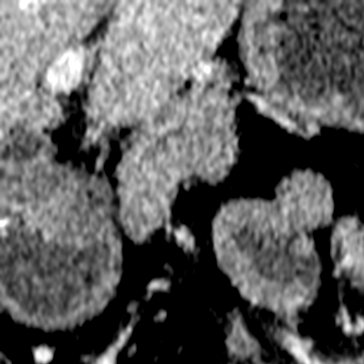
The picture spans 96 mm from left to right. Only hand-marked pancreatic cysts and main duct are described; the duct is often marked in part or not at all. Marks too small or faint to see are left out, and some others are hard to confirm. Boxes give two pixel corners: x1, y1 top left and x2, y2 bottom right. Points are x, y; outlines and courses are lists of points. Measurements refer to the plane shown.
CT of the pancreas, coronal reformat, window level 70, width 220 HU.
- Cysts: A cystic lesion is seen in the pancreas; it measures about 3 mm here.
- Position: Cyst at (161, 140).
- Impression: Cystic lesion in the pancreas.